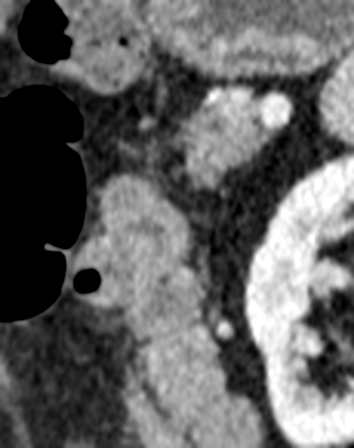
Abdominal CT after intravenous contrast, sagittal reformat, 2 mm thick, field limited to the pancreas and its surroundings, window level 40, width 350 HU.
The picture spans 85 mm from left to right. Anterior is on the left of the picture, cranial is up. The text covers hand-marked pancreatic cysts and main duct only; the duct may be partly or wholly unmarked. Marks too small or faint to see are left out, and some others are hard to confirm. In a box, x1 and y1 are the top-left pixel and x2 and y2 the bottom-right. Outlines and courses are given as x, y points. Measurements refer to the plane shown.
{"cysts": "This plane shows a cystic lesion in the pancreas, about 5 mm.", "position": "Position of the cyst: (216, 125).", "impression": "5 mm cystic lesion in the pancreas."}